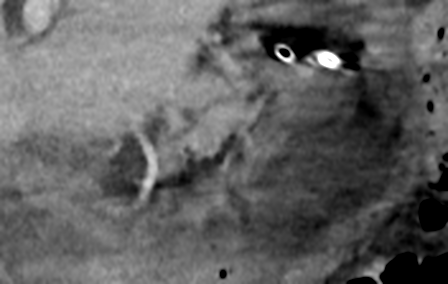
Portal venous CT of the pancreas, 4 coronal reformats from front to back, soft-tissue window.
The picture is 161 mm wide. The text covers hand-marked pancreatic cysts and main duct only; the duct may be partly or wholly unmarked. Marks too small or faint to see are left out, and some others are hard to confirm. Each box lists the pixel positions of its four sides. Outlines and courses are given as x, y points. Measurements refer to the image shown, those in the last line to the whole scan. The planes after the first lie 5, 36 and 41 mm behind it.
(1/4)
This plane shows a cystic lesion in the pancreas, about 8 x 5 mm. It comes within 1 mm of the main duct here. The main pancreatic duct meets this plane in two places, about 3 mm wide. Cyst at left=181, top=104, right=194, bottom=124. Course of the first duct segment: (176, 136) (194, 124). The second duct segment runs through (205, 108) (225, 100).
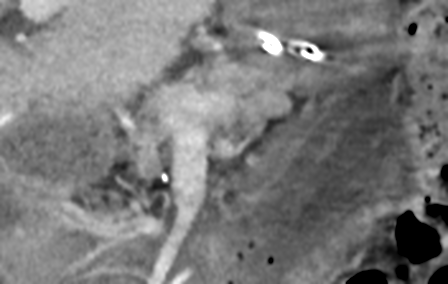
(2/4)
The main duct is cut in two separate segments on this plane, 2 to 4 mm in caliber. First duct segment: (162, 147). Position of the second duct segment: (248, 94).
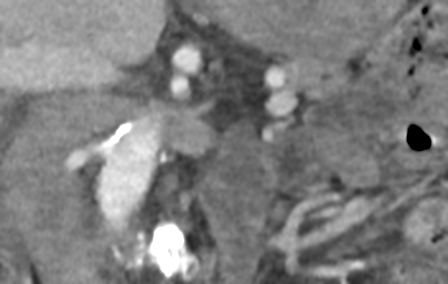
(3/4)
No pancreatic cyst is seen on this plane. The main duct crosses this plane, about 3 mm in diameter. Main duct at (324, 77).
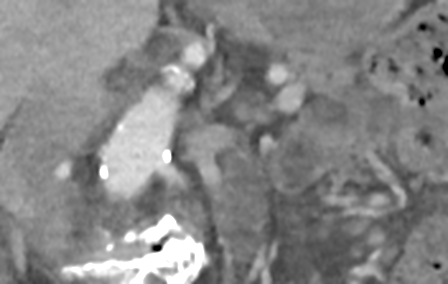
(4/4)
No pancreatic cyst is seen on this plane. The main pancreatic duct is cut across, about 3 mm in diameter. Position of the main duct: (328, 75).
Impression: The largest cystic lesion measures up to 9 mm. The main duct measures up to about 4 mm.